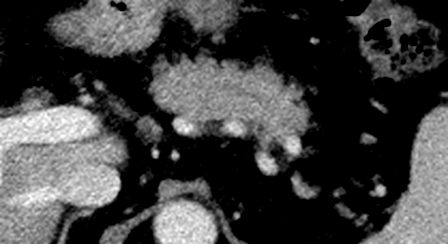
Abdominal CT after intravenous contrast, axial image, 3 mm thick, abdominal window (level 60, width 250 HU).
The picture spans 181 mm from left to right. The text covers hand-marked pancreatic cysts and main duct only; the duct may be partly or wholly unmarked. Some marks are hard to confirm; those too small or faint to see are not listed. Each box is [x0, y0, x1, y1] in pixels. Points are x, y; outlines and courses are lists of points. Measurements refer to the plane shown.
No pancreatic cyst is seen on this slice. The main pancreatic duct is cut across, about 2 mm in diameter. Main duct at (255, 98).